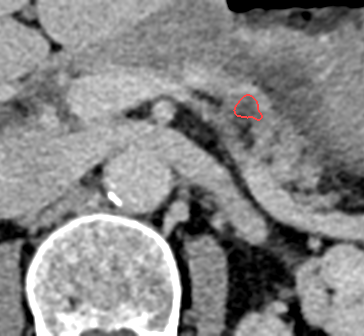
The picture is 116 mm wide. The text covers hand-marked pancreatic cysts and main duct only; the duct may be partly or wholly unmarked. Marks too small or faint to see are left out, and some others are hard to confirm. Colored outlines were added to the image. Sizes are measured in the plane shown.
Abdominal CT after intravenous contrast, transverse slice, 3 mm thick, field of view limited to the pancreatic region, abdominal window (level 50, width 250 HU).
The structure outlined in red is a cystic lesion of the pancreas. A cystic lesion is seen in the pancreas; it measures about 9 x 7 mm here.